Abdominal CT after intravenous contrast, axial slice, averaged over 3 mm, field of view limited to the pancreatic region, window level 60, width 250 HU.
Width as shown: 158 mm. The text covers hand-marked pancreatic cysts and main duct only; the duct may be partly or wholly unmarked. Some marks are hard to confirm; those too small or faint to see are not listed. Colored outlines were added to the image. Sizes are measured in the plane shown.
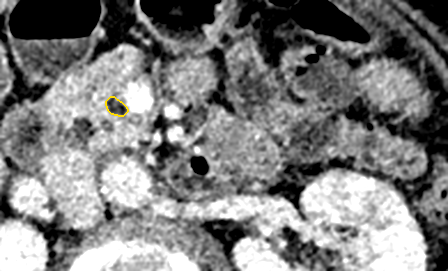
The structure outlined in yellow is a cystic lesion of the pancreas. This slice shows a cyst in the pancreas, about 8 by 5 mm.